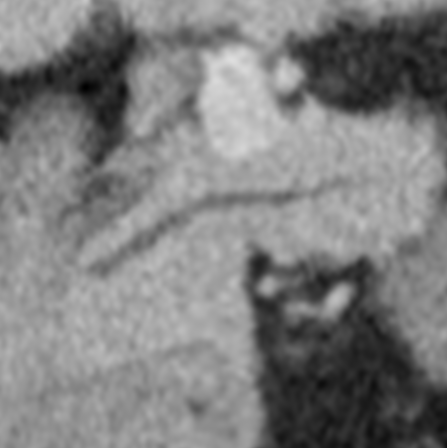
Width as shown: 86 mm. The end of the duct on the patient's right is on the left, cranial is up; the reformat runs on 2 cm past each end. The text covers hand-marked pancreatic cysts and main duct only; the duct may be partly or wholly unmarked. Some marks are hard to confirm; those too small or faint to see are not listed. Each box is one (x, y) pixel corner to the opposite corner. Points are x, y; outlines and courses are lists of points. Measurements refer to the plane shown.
CT of the pancreas, curved reformat following the pancreatic duct, soft-tissue window.
The main pancreatic duct runs in this plane for about 55 mm, about 3 mm in diameter. The main duct runs through 100,268 149,238 184,215 243,199 288,196 343,181.